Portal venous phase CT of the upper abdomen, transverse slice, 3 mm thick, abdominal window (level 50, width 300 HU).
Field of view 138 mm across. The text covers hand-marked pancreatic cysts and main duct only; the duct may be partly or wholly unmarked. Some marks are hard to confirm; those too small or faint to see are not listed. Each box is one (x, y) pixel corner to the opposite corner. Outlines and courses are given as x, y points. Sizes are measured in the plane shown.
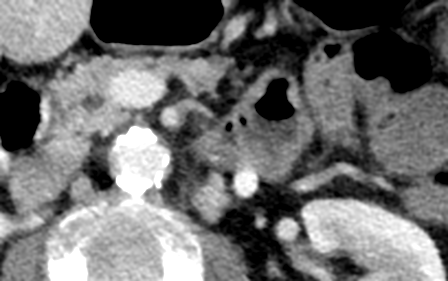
On this image: A cystic lesion is seen in the pancreas; it measures about 8 x 5 mm here. Cyst at (80, 93) to (103, 110).
Conclusion: Pancreatic cystic lesion, up to 8 mm.